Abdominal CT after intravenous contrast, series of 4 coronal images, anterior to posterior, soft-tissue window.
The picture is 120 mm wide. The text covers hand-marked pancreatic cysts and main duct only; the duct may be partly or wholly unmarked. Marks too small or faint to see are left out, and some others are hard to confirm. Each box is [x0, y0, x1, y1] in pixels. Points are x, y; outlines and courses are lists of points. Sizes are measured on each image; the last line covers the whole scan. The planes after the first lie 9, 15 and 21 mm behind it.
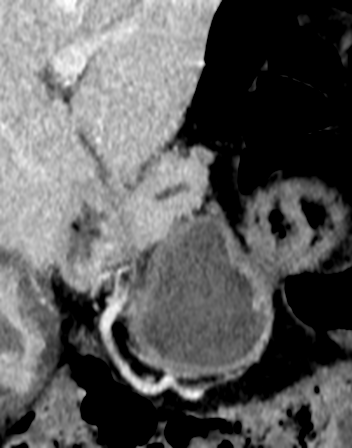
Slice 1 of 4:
This plane does not pass through a cyst. The main duct can be followed for about 12 mm on this plane, about 3 mm wide. Course of the main duct: 158,196 181,186.
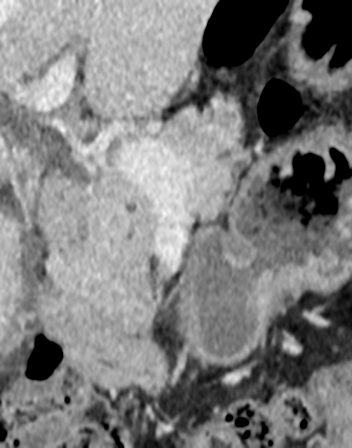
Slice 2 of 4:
This plane does not pass through a cyst. The main pancreatic duct meets this plane in two places, about 3 mm in diameter. First duct segment at (130, 208). Position of the second duct segment: (226, 153).
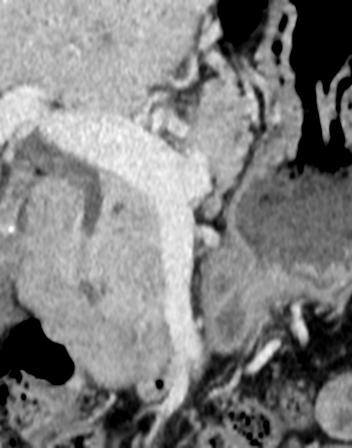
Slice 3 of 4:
This plane does not pass through a cyst. The main duct is cut in three separate segments on this plane, about 3 mm in caliber. The first duct segment runs through 94,301 102,286. Second duct segment: (116, 210). Position of the third duct segment: (237, 135).
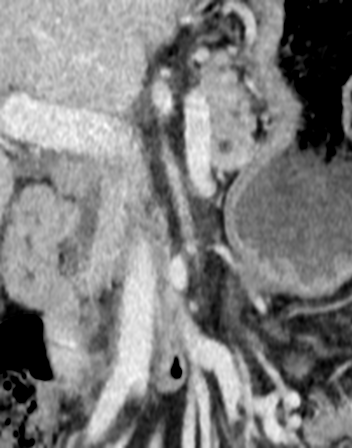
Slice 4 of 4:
This plane shows a cystic lesion in the pancreas, about 7 by 4 mm. The main duct crosses this plane, about 2 mm wide. Position of the cyst: [218, 138, 230, 156]. Main duct: (236, 112).
Conclusion: One cystic lesion in the pancreas, 7 mm. Main pancreatic duct up to about 3 mm.